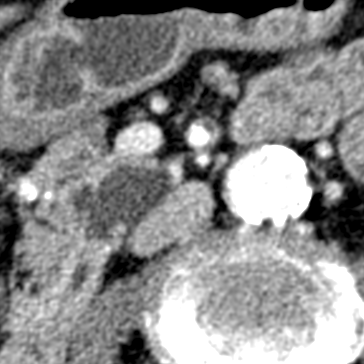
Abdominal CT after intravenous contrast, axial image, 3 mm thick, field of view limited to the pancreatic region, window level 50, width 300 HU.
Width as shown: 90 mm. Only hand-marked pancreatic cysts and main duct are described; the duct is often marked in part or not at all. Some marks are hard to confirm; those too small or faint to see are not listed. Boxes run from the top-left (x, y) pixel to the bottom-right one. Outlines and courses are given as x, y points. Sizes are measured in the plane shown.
- Cysts: Pancreatic cystic lesion, about 24 x 13 mm in this plane.
- Measurements: Its attenuation is about 10 HU.
- Main duct: The main pancreatic duct is cut across, about 4 mm in caliber.
- Position: The edge of the cyst runs through 120,166 131,166 159,172 166,176 167,181 163,190 149,207 134,219 118,224 109,238 98,239 88,233 90,205 101,182. Position of the main duct: (79, 275).
- Impression: Pancreatic cystic lesion, up to 24 mm. Main duct up to about 4 mm wide where seen.